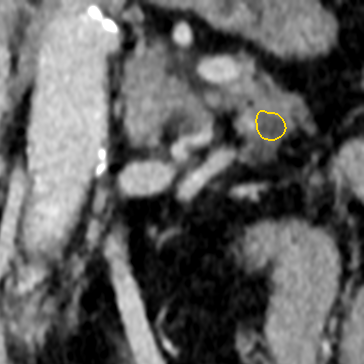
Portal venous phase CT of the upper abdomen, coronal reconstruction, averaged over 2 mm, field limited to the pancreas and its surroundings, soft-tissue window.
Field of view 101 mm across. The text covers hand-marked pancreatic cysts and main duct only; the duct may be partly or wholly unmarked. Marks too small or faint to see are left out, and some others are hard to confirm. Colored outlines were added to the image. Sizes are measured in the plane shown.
The structure outlined in yellow is a cystic lesion of the pancreas. Pancreatic cyst, about 9 by 7 mm in this plane. It measures about 5 HU.